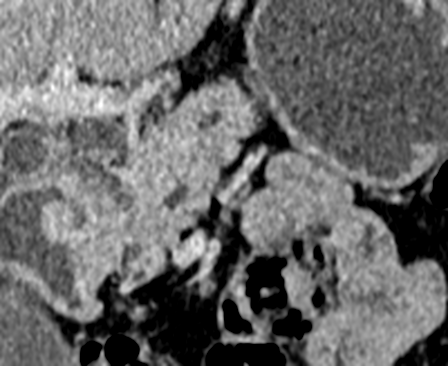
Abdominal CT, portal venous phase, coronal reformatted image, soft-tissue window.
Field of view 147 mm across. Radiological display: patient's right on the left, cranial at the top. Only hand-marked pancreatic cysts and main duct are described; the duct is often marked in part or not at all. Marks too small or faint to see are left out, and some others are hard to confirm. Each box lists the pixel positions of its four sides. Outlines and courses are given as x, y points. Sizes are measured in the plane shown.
Description: This plane does not pass through a cyst. The main duct is cut in two separate segments on this plane, about 5 mm in diameter. First duct segment at (171, 201). Second duct segment at (207, 121).
Summary: Main pancreatic duct up to about 5 mm in this view.